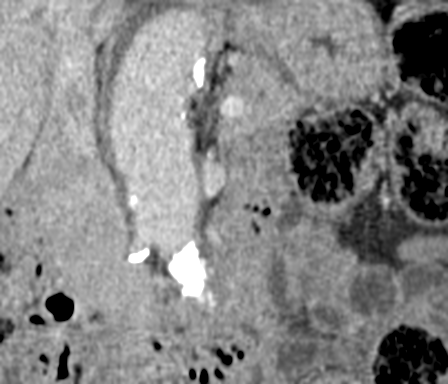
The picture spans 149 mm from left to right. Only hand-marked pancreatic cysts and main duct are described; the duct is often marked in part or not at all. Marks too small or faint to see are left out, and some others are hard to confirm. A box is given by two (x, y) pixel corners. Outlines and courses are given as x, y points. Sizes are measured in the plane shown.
CT of the pancreas, coronal reformatted image, averaged over 2 mm, abdominal window (level 50, width 300 HU).
No pancreatic cyst is seen on this plane. The main pancreatic duct is cut across, about 3 mm in diameter. Main duct at (262, 93).